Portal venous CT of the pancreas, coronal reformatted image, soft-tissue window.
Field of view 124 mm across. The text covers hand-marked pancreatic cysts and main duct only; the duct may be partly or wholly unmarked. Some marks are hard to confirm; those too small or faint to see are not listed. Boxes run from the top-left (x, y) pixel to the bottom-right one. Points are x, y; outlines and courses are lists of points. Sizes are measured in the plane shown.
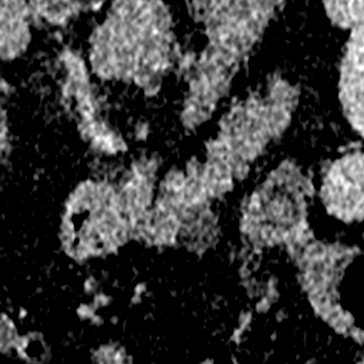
This plane shows a cystic lesion in the pancreas, about 15 by 13 mm. It measures about 5 HU. The edge of the cyst runs through 196,207 202,208 206,216 214,221 217,225 217,228 212,233 214,245 211,247 195,249 185,243 180,237 180,231 183,226 180,217 189,215.